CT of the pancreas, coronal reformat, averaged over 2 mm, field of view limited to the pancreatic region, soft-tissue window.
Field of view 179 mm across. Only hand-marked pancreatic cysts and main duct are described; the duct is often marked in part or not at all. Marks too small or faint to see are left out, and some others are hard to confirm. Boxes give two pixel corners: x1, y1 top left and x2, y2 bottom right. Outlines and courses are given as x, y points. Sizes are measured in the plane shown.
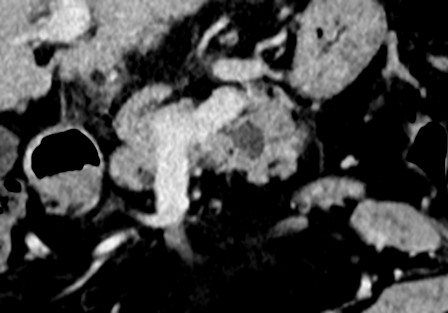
Description: A cyst is seen in the pancreas; it measures about 16 by 13 mm here. It measures about 5 HU. The main duct crosses this plane, about 2 mm in caliber. Position of the cyst: x1=230 y1=121 x2=263 y2=159. Position of the main duct: (271, 141).
IMPRESSION: Pancreatic cyst, up to 16 mm. Main pancreatic duct up to about 2 mm in this view.